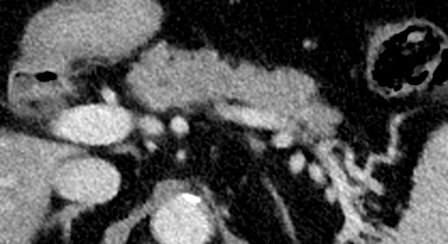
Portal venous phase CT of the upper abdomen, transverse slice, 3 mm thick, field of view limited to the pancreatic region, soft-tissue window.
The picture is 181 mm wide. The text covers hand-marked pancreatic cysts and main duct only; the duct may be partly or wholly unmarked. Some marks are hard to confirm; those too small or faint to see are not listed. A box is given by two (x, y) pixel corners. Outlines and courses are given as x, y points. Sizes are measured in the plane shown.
No pancreatic cyst is seen on this slice. The main pancreatic duct is cut across, about 3 mm in diameter. Main duct: (161, 82).